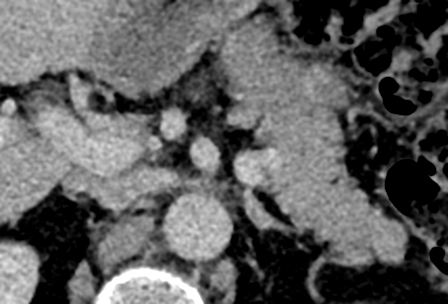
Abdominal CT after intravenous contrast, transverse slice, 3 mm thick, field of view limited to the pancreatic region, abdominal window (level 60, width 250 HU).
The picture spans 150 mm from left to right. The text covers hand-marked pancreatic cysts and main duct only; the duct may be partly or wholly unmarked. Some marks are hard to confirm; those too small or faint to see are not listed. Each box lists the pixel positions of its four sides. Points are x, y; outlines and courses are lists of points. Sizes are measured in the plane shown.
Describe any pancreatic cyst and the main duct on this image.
No pancreatic cyst is seen on this slice. The main pancreatic duct is cut across, about 2 mm in diameter. Position of the main duct: (303, 153).